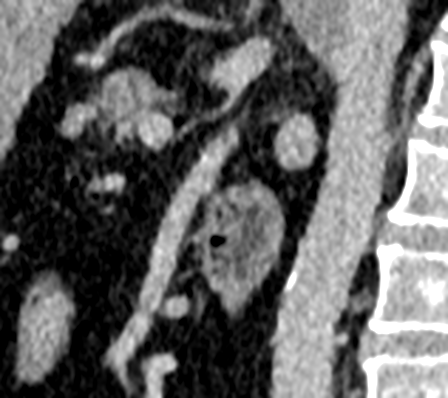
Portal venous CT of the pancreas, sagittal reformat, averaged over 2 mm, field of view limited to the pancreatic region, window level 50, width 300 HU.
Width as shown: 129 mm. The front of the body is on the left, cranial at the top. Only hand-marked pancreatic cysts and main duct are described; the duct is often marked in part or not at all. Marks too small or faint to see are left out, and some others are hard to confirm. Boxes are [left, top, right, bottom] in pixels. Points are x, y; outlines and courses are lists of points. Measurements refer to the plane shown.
A cyst is seen in the pancreas; it measures about 6 x 5 mm here. Cyst: [95, 106, 113, 121].